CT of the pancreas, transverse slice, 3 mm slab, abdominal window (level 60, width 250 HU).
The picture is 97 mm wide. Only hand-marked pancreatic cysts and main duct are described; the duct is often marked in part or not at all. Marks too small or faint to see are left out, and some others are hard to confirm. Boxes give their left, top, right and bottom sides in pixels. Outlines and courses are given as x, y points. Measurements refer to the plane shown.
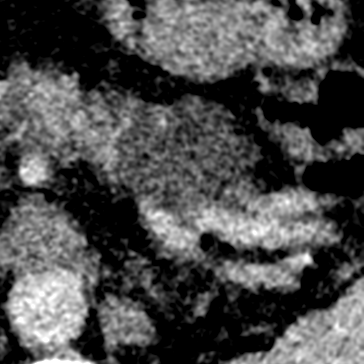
{"cysts": "This slice shows two cystic lesions in the pancreas. They are listed from left to right on the picture. The first is about 12 x 8 mm. The picture's edge cuts through the first. The second is about 4.2 x 2.9 cm.", "measurements": "The second measures about 15 HU.", "position": "Outline of the first cyst: (9, 96) (18, 97) (22, 101) (26, 108) (27, 116) (14, 132) (6, 138) (0, 139) (0, 101). The edge of the second cyst runs through (188, 98) (225, 108) (232, 116) (231, 130) (258, 149) (259, 156) (246, 174) (260, 179) (262, 187) (243, 209) (231, 209) (216, 200) (205, 203) (183, 196) (155, 202) (122, 192) (112, 178) (117, 160) (114, 142) (129, 125) (131, 111) (141, 107) (163, 126) (170, 107).", "impression": "Two cystic lesions of the pancreas on this image."}